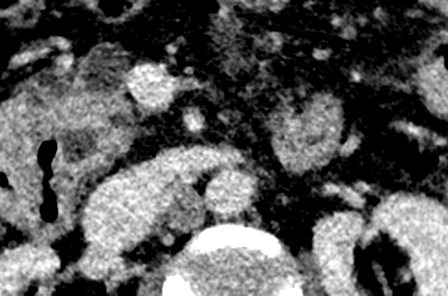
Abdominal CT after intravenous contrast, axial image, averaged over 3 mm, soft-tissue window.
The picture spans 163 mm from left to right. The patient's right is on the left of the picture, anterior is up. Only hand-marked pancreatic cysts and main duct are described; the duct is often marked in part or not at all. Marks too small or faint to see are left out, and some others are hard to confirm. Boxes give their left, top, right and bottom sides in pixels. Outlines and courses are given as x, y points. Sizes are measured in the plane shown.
Five cystic areas are seen in the pancreas on this slice. From left to right on the picture: The first is about 8 x 5 mm. The second is about 10 x 5 mm. The third measures about 1.6 x 1.2 cm. The fourth measures about 20 by 15 mm. The fifth is about 8 by 6 mm. The third and fifth are parts of one lesion that join on other planes. The first and second belong to a single lesion that the plane cuts more than once. The attenuation of the third is about 10 HU. The fourth measures about 5 HU. Position of the first area: left=27, top=88, right=42, bottom=106. Outline of the second area: (48, 75) (54, 76) (56, 80) (62, 85) (64, 90) (59, 97) (53, 94) (47, 84) (40, 83) (40, 81). Outline of the third area: (87, 127) (92, 128) (96, 133) (95, 149) (76, 162) (67, 161) (63, 155) (63, 135) (67, 131). The edge of the fourth area runs through (99, 46) (108, 48) (116, 47) (126, 58) (122, 74) (122, 82) (118, 89) (112, 94) (89, 92) (85, 87) (83, 74) (85, 72) (89, 58). Position of the fifth area: left=109, top=113, right=129, bottom=127.